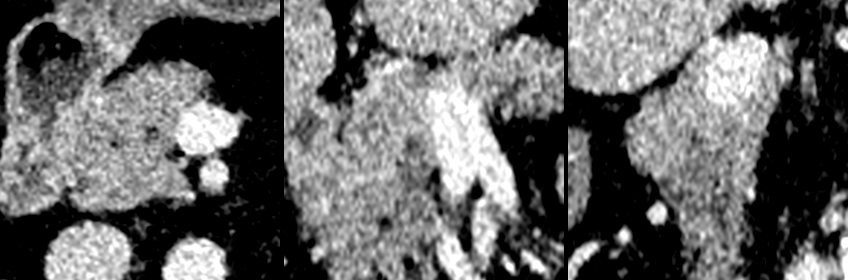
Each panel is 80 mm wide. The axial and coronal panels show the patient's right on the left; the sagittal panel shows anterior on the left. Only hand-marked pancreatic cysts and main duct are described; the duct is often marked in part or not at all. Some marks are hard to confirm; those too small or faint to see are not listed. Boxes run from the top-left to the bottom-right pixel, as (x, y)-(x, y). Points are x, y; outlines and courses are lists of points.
Abdominal CT after intravenous contrast, axial, coronal and sagittal images through one lesion, left to right, soft-tissue window.
All three panels show a cyst in the pancreas. On these planes it measures about 5 mm transverse, 5 mm anteroposterior and 5 mm craniocaudal. Cyst on the axial panel at (143, 126)-(158, 142). Position of the cyst on the coronal panel: (404, 138)-(419, 154). Cyst on the sagittal panel: (696, 139).